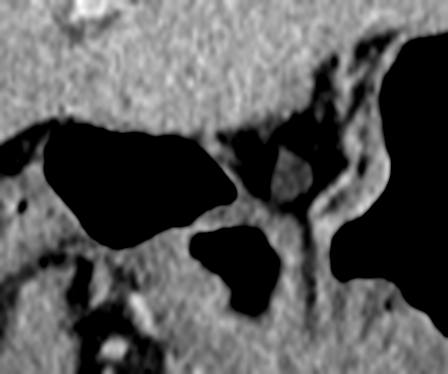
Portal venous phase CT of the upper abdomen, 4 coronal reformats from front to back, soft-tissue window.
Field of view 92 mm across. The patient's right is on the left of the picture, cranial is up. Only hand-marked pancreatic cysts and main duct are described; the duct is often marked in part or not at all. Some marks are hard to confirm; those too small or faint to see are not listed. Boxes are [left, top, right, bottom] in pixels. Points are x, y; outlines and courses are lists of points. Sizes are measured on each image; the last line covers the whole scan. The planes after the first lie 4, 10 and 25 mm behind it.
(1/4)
This plane shows a cyst in the pancreas, about 10 by 7 mm. It measures about 10 HU. Cyst at [278, 157, 311, 202].
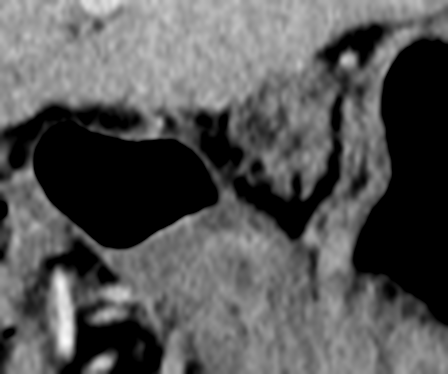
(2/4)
Pancreatic cyst, about 8 x 6 mm in this plane. Cyst at [241, 112, 274, 149].
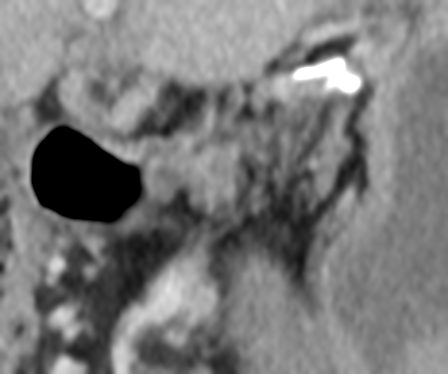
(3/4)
This plane does not pass through a cyst. The main duct crosses this plane, about 3 mm in caliber. Main duct: (197, 149).
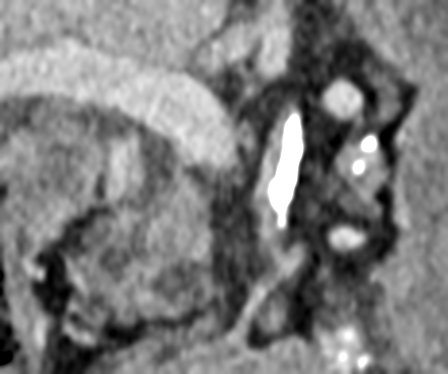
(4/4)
A cyst is seen in the pancreas; it measures about 11 by 6 mm here. Cyst: [311, 165, 355, 203].
Summary: Largest pancreatic cyst up to 12 mm.